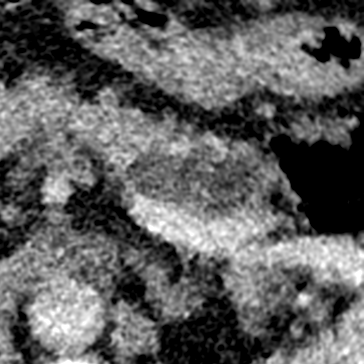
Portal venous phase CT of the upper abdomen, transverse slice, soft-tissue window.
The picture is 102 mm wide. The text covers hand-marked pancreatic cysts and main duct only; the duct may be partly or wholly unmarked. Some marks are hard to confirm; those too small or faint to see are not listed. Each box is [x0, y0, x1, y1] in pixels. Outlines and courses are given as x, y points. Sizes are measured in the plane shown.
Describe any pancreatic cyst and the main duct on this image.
There are three pancreatic cystic lesions in view. From left to right on the picture: The first measures about 12 by 6 mm. The second is about 39 by 20 mm. The third is about 3 mm. The attenuation of the second is about 15 HU; the surrounding tissue measures about 85 HU. The edge of the first cyst runs through 38,125 45,130 47,138 40,150 37,161 32,165 27,165 19,156 19,145 21,140. Outline of the second cyst: 203,146 207,146 215,158 222,159 227,156 238,156 260,166 262,175 257,193 248,202 247,206 233,217 207,217 193,213 171,202 164,203 145,197 138,193 126,178 126,167 143,152 157,148 170,156 184,156 191,150. Position of the third cyst: (276, 288).